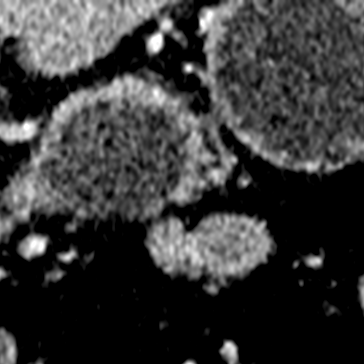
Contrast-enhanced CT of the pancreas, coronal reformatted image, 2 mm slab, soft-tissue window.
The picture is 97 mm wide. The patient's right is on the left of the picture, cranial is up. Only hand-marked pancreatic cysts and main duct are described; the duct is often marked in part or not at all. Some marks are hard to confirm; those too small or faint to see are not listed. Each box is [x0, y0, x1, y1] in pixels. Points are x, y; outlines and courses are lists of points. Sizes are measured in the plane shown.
FINDINGS: This plane shows a cyst in the pancreas, about 41 by 32 mm. It measures about 5 HU. Cyst: [41, 101, 188, 214].
Conclusion: Pancreatic cyst.